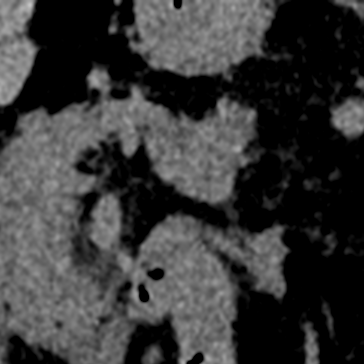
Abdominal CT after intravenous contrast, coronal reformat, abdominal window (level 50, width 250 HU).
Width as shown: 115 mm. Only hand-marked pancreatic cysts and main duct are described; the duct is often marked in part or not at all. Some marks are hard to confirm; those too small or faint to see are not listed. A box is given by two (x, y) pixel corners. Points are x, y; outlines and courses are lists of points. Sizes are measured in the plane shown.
A cystic lesion is seen in the pancreas; it measures about 4 mm here. Position of the cyst: (9, 203).